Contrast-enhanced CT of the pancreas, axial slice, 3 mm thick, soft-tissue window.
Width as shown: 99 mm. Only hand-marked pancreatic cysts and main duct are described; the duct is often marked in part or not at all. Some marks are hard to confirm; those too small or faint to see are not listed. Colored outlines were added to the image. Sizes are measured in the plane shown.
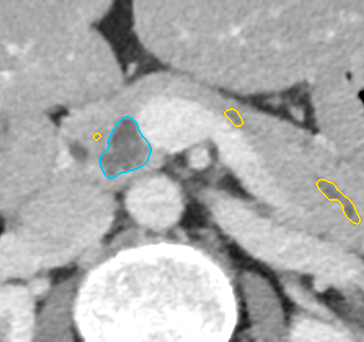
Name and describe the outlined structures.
The blue outline marks a pancreatic cyst. The structure outlined in yellow is the main pancreatic duct. A cyst is seen in the pancreas; it measures about 1.7 x 1.1 cm here. Its attenuation is about 40 HU; the surrounding tissue measures about 105 HU. The main duct is cut in two separate segments on this slice, about 3 mm in diameter.